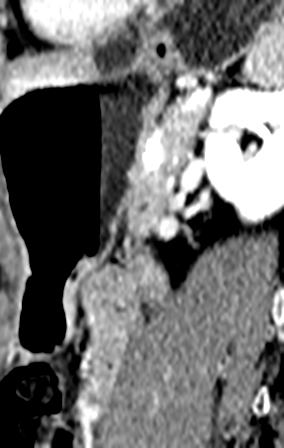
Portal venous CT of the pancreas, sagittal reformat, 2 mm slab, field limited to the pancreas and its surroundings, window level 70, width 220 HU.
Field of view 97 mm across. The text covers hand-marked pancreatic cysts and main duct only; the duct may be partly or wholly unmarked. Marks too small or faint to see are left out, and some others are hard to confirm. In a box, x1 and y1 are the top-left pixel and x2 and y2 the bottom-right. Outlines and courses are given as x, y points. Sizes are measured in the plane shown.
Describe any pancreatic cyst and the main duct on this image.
No pancreatic cyst is seen on this plane. The main duct crosses this plane, about 2 mm in diameter. Main duct: (143, 206).